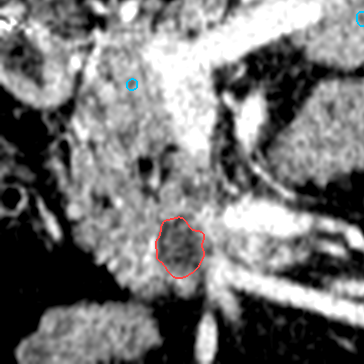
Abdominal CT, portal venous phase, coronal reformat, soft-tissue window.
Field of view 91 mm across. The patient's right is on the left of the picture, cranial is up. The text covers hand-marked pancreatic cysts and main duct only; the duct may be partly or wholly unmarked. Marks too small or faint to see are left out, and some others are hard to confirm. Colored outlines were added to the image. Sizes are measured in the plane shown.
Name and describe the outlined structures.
The red outline marks a pancreatic cyst. The structure outlined in blue is the main pancreatic duct. Pancreatic cyst, about 15 by 12 mm in this plane. Its attenuation is about 10 HU; the surrounding tissue measures about 85 HU. The main pancreatic duct meets this plane in two places, about 2 mm in diameter.